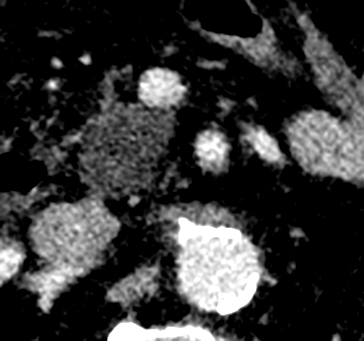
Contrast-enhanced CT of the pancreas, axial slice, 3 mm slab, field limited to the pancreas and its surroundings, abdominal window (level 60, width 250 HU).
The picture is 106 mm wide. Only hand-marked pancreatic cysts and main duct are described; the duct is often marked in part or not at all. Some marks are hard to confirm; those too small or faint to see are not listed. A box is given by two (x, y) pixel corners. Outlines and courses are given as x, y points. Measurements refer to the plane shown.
A cyst is seen in the pancreas; it measures about 31 by 22 mm here. Its attenuation is about 5 HU. Position of the cyst: (81, 111)-(171, 195).